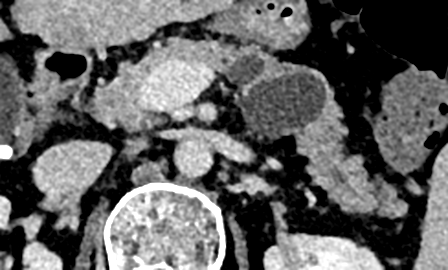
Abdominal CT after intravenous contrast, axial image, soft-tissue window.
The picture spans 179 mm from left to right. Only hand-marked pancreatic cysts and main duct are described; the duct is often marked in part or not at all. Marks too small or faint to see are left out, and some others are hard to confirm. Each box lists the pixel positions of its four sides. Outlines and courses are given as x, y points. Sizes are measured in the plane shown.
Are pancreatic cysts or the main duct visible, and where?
There are two pancreatic cystic lesions in view. They are listed from left to right on the picture. The first is about 15 by 11 mm. The second measures about 35 by 24 mm. The first and second lie within 3 mm of each other; together they span about 41 x 30 mm. The attenuation of the first is about 10 HU. The second measures about 5 HU. The main duct is cut in two separate segments on this slice, about 3 mm wide. First cyst at left=228, top=54, right=263, bottom=84. Second cyst at left=239, top=72, right=325, bottom=138. First duct segment at (286, 68). Course of the second duct segment: (334, 170) (354, 192).